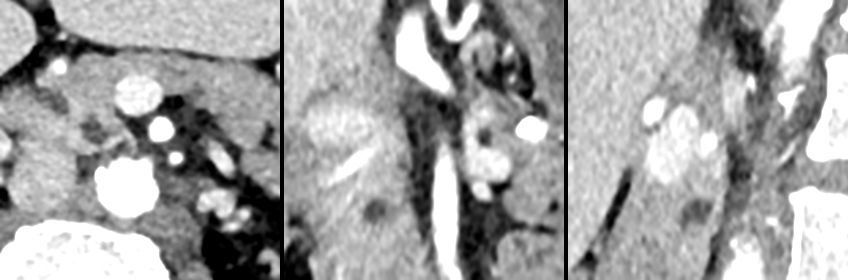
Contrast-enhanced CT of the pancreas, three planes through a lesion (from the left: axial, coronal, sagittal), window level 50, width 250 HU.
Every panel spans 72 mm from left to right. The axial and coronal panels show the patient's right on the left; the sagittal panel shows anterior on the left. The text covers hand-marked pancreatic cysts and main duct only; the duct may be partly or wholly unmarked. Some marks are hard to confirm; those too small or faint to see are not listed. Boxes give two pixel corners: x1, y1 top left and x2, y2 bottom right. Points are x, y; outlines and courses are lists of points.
FINDINGS: All three panels show a cystic lesion in the pancreas. Here it spans about 8 mm from side to side, 9 mm from front to back and 8 mm from top to bottom. Part of it lies outside these three planes; its longest dimension is about 14 mm. Its attenuation is about 15 HU; the surrounding tissue measures about 105 HU. The main pancreatic duct is visible on the coronal panel, about 3 mm in diameter. Cyst on the axial panel: x1=78 y1=114 x2=109 y2=144. Position of the cyst on the coronal panel: x1=361 y1=196 x2=393 y2=225. Cyst on the sagittal panel: x1=679 y1=197 x2=712 y2=228.
Summary: 14 mm cystic lesion in the pancreas.